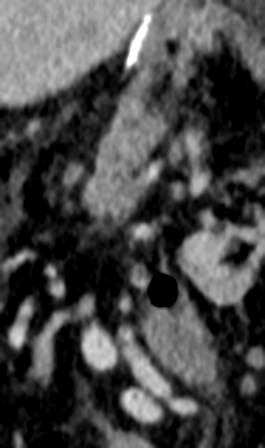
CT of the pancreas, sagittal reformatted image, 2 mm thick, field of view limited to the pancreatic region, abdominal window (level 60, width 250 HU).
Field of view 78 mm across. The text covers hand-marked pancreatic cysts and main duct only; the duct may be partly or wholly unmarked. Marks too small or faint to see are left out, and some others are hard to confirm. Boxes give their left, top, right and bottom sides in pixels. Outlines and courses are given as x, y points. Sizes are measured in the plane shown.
FINDINGS: There is a pancreatic cystic lesion, measuring about 5 mm on this plane. The main duct crosses this plane, about 2 mm in diameter. Position of the cyst: left=123, top=118, right=138, bottom=131. Main duct: (117, 156).
Summary: Cystic lesion in the pancreas. Main pancreatic duct up to about 2 mm in this view.